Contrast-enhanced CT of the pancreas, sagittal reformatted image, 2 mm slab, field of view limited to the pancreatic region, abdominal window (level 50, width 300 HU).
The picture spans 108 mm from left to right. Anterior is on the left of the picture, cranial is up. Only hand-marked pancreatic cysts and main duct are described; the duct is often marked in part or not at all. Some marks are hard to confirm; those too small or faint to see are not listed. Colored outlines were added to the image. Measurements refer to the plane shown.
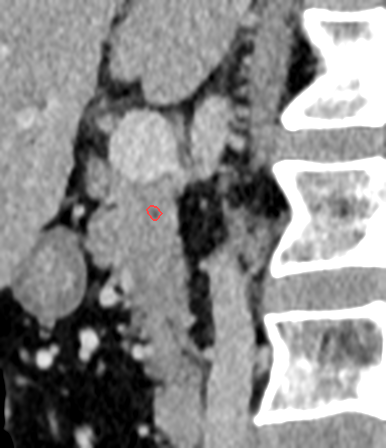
- Outlines: The red outline marks the main pancreatic duct.
- Cysts: No pancreatic cyst is seen on this plane.
- Main duct: The main duct crosses this plane, about 3 mm in caliber.
- Impression: Main duct up to about 3 mm wide where seen.